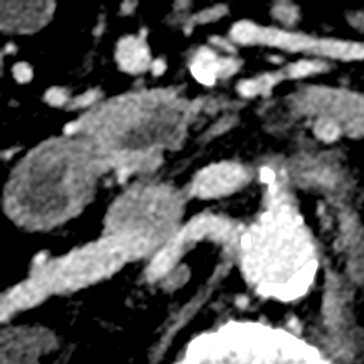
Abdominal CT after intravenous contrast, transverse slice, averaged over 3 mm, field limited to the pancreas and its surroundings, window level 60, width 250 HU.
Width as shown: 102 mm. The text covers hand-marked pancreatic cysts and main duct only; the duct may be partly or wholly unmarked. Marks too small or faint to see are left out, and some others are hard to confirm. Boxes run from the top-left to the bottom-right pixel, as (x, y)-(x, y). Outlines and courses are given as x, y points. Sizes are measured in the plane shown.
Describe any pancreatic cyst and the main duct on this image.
There is a pancreatic cyst, measuring about 16 by 8 mm on this slice. Its attenuation is about 10 HU; the surrounding tissue measures about 75 HU. It comes within 1 mm of the main duct here. The main duct crosses this plane, about 2 mm in caliber. Outline of the cyst: (160, 105) (164, 107) (164, 110) (158, 116) (159, 119) (165, 123) (174, 125) (175, 132) (173, 135) (165, 141) (152, 143) (139, 149) (129, 149) (122, 146) (120, 144) (121, 137) (130, 128) (155, 117) (156, 108). Main duct at (164, 117).